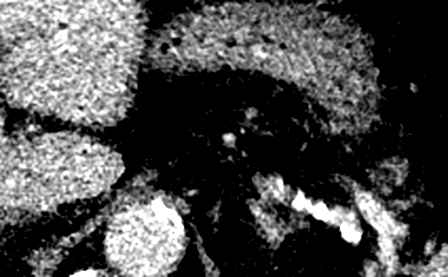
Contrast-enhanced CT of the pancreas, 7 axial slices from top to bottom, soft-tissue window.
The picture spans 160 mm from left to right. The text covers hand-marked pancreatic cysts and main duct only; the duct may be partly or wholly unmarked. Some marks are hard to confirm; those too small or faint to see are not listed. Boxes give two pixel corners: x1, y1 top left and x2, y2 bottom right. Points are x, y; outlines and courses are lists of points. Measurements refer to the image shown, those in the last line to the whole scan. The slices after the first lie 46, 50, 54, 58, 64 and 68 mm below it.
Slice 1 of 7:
There is a pancreatic cyst, measuring about 7 by 6 mm on this slice. Its attenuation is about 5 HU. Cyst at x1=378 y1=168 x2=396 y2=184.
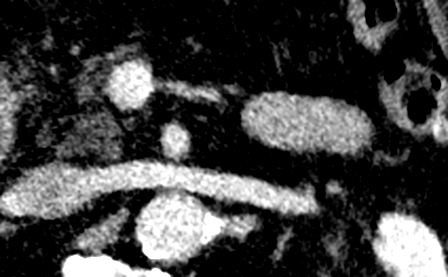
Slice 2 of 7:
This slice shows a cyst in the pancreas, about 14 by 7 mm. Cyst: x1=68 y1=124 x2=100 y2=146.
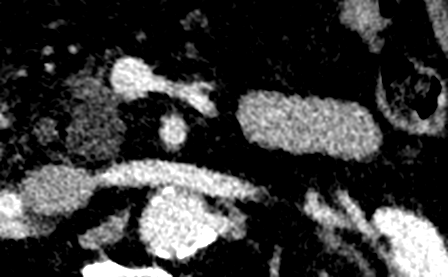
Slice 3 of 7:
There is a pancreatic cyst, measuring about 20 by 18 mm on this slice. Position of the cyst: x1=68 y1=108 x2=122 y2=158.
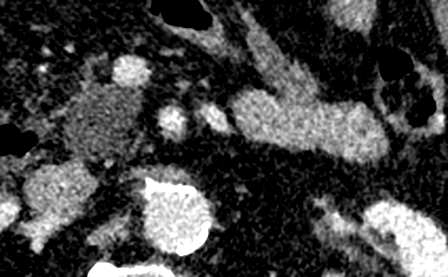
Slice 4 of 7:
A cyst is seen in the pancreas; it measures about 32 by 23 mm here. Its attenuation is about 5 HU. Cyst: x1=66 y1=90 x2=139 y2=158.
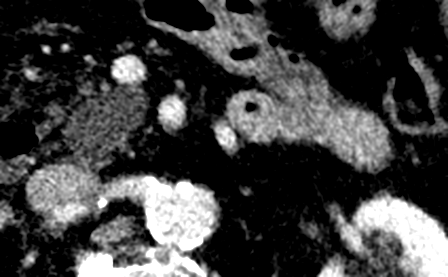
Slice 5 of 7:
Pancreatic cyst, about 3.3 x 2.2 cm in this plane. It measures about 5 HU. Cyst: x1=64 y1=87 x2=146 y2=163.
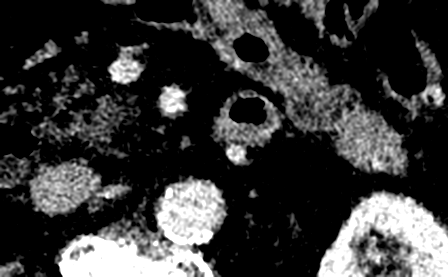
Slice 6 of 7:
This slice shows a cyst in the pancreas, about 23 by 14 mm. Position of the cyst: x1=84 y1=93 x2=140 y2=141.
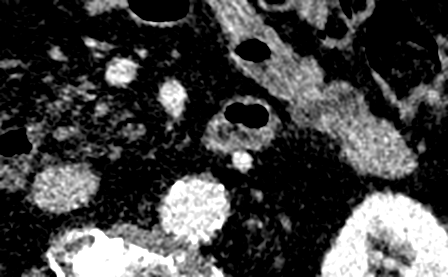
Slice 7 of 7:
This slice shows a cyst in the pancreas, about 3 mm. Position of the cyst: (117, 118).
IMPRESSION: Two cystic lesions of the pancreas, the largest 37 mm.